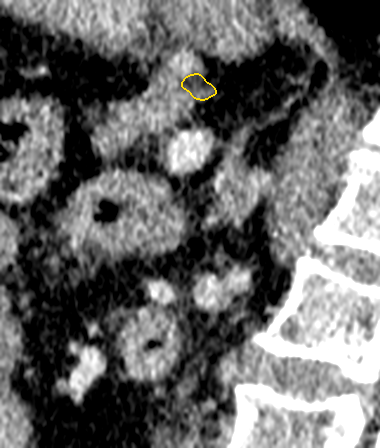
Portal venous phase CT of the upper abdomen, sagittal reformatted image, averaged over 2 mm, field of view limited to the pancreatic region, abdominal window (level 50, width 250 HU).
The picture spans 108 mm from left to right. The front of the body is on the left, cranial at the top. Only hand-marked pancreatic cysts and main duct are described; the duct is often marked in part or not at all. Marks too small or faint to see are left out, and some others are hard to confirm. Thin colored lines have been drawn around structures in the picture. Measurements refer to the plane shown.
FINDINGS: The structure outlined in yellow is a cystic lesion of the pancreas. A cyst is seen in the pancreas; it measures about 10 x 6 mm here.
Summary: Pancreatic cyst.